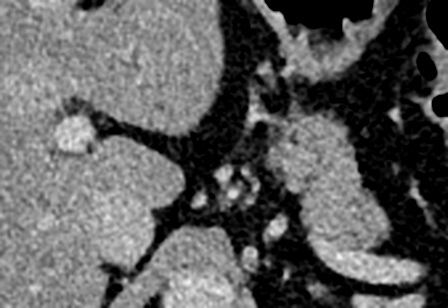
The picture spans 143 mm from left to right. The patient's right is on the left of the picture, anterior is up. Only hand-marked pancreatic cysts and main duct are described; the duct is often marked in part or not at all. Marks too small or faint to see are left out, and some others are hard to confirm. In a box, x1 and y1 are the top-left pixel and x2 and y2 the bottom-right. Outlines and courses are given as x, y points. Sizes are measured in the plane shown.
Abdominal CT after intravenous contrast, axial image, field limited to the pancreas and its surroundings, window level 50, width 300 HU.
There is a pancreatic cystic lesion, measuring about 3 mm on this slice. Cyst at (280, 170).